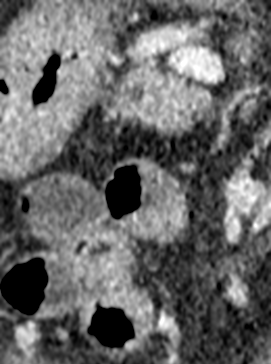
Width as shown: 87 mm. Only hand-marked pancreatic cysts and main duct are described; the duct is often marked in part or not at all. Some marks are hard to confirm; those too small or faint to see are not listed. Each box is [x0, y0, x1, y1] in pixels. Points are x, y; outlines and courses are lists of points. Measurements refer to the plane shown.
CT of the pancreas, sagittal reconstruction, window level 40, width 350 HU.
This plane shows three cystic areas. They are listed from left to right, the upper first where one lies above another. The first is about 5 mm. The second measures about 4 mm. The third is about 6 by 4 mm. The first and second are parts of one lesion that join on other planes. Position of the first area: [100, 78, 113, 91]. Second area at (108, 101). Third area: [132, 83, 143, 102].